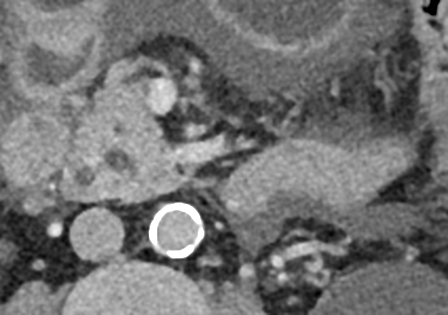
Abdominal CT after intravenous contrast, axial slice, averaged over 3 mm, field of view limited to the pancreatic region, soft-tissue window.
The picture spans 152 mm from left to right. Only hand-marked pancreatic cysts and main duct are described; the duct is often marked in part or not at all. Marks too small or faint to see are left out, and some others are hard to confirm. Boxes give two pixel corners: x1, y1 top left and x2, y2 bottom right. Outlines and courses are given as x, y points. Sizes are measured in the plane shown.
This slice shows a cyst in the pancreas, about 11 x 7 mm. It measures about 10 HU. It lies about 5 mm from the main duct. The main duct crosses this plane, about 3 mm in diameter. Cyst: x1=104 y1=147 x2=132 y2=171. Main duct at (118, 128).